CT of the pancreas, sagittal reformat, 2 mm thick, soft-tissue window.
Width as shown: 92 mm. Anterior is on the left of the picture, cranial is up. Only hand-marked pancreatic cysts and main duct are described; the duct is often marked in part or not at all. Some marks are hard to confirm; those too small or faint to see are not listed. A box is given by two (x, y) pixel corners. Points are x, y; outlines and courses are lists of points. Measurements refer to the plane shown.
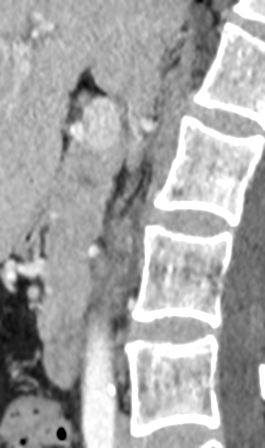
{"cysts": "This plane does not pass through a cyst.", "main duct": "The main pancreatic duct is cut across, about 3 mm in diameter.", "position": "Position of the main duct: (85, 180).", "impression": "Main pancreatic duct up to about 3 mm in this view."}